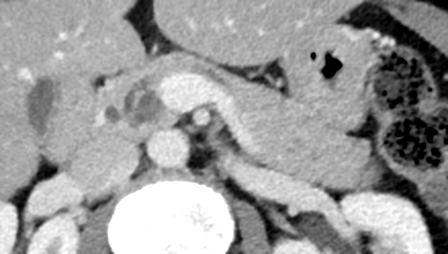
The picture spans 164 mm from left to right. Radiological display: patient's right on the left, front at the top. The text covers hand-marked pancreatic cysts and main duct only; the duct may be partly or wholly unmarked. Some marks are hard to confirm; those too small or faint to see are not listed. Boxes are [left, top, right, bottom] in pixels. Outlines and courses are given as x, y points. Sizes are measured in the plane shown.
Abdominal CT, portal venous phase, axial slice, 3 mm slab, field limited to the pancreas and its surroundings, window level 50, width 300 HU.
{"cysts": "A cystic lesion is seen in the pancreas; it measures about 16 x 10 mm here.", "measurements": "Its attenuation is about 50 HU.", "main duct": "The main pancreatic duct meets this plane in two places, 3 to 5 mm in caliber.", "position": "Cyst: [131, 89, 165, 128]. The first duct segment runs through 127,107 132,94 147,77. Course of the second duct segment: 205,71 223,82.", "impression": "Pancreatic cystic lesion. Main duct up to about 5 mm wide where seen."}